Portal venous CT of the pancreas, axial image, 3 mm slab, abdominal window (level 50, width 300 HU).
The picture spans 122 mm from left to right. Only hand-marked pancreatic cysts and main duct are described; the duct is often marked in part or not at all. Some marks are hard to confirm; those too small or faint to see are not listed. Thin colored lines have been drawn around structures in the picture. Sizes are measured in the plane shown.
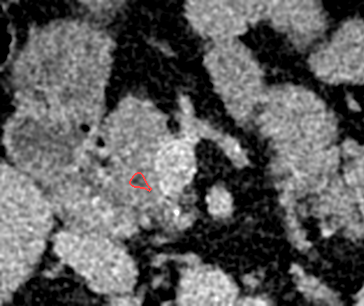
The red outline marks a pancreatic cyst. There is a pancreatic cyst, measuring about 7 by 4 mm on this slice.